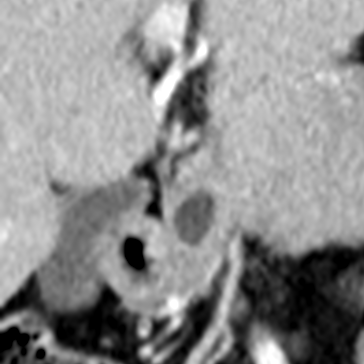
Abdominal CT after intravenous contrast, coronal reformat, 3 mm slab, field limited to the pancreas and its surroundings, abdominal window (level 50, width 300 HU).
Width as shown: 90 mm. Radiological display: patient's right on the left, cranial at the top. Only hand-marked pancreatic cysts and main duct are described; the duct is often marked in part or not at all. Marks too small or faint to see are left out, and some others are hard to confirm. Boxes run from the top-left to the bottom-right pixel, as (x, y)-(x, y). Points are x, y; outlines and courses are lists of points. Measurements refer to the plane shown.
This plane shows a cystic lesion in the pancreas, about 14 x 9 mm. Its attenuation is about 15 HU. Cyst at (174, 191)-(214, 245).